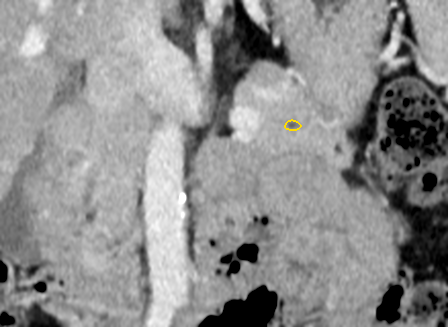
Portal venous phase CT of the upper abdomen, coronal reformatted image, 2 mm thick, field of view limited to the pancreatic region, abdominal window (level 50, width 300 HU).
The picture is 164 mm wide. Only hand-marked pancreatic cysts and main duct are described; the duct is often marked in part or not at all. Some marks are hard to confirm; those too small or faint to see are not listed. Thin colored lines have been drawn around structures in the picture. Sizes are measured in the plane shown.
The yellow outline marks the main pancreatic duct. The main pancreatic duct is cut across, about 3 mm wide.